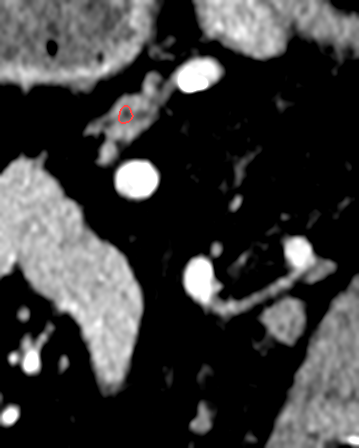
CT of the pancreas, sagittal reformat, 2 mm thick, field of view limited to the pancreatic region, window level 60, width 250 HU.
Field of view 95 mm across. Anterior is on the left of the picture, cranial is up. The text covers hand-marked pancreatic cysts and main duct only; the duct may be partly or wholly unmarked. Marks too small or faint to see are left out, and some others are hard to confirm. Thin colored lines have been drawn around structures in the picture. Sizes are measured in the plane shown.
The structure outlined in red is the main pancreatic duct. This plane does not pass through a cyst. The main pancreatic duct is cut across, about 2 mm in diameter.